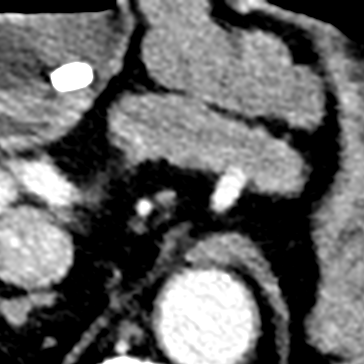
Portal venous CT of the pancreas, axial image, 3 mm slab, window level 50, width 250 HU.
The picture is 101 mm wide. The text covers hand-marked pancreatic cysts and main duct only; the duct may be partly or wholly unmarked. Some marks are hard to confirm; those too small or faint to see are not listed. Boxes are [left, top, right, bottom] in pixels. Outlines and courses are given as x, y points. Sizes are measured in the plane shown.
- Main duct: The main duct crosses this plane, about 2 mm in caliber.
- Position: Position of the main duct: (154, 123).
- Impression: Main duct up to about 2 mm wide where seen.